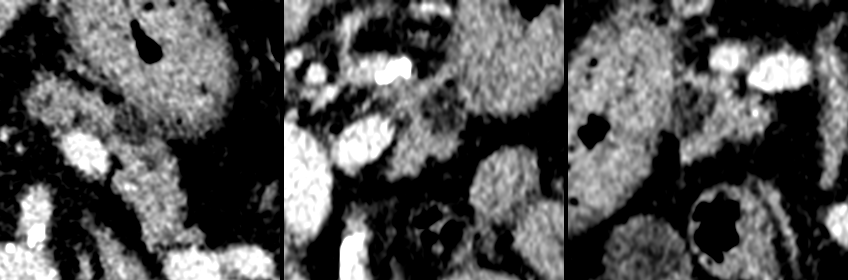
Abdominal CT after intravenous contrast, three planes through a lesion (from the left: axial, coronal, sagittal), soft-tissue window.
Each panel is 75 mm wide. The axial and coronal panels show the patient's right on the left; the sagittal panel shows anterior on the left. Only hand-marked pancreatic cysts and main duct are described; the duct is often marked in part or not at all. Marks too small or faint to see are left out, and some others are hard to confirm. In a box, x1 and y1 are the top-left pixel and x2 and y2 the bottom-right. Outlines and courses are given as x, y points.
Description: The three planes cross in a pancreatic cystic lesion. Dimensions on these planes: 11 (transverse) x 11 (AP) x 14 (craniocaudal) mm. Its volume is about 0.72 mL. The panels also cut one other cystic lesion. The central lesion measures about 10 HU, against about 75 HU in the tissue around it. The edge of the cyst on the axial panel runs through 131,109 144,118 150,126 147,138 139,145 134,145 121,138 115,130 117,113 121,110. Outline of the cyst on the coronal panel: 442,87 453,89 460,96 462,103 457,110 457,115 462,121 456,126 434,135 423,116 421,105 432,92. Outline of the cyst on the sagittal panel: 695,88 704,93 712,94 714,104 711,114 705,120 703,131 683,138 678,133 682,124 675,107 675,102 686,91.
IMPRESSION: Pancreatic cystic lesion, up to 14 mm.